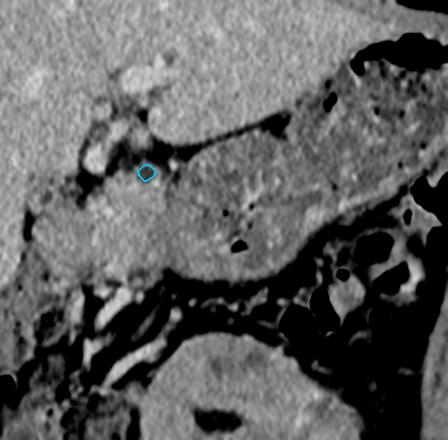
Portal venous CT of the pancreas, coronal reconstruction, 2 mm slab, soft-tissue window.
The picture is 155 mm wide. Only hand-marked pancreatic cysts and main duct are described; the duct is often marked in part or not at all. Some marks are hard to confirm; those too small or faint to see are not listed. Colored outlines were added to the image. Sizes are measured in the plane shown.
Description: The blue outline marks a pancreatic cyst. There is a pancreatic cyst, measuring about 6 x 5 mm on this plane.
Summary: 6 mm cyst in the pancreas.